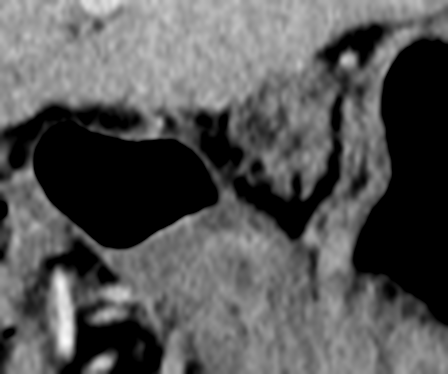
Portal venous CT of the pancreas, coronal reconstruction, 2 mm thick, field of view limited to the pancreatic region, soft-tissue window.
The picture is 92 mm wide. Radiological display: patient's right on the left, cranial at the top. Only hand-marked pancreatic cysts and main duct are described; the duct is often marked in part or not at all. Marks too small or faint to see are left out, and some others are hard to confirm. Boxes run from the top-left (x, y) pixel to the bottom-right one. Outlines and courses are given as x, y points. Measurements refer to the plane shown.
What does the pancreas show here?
Pancreatic cyst, about 8 x 6 mm in this plane. Cyst: (241, 112) to (274, 149).